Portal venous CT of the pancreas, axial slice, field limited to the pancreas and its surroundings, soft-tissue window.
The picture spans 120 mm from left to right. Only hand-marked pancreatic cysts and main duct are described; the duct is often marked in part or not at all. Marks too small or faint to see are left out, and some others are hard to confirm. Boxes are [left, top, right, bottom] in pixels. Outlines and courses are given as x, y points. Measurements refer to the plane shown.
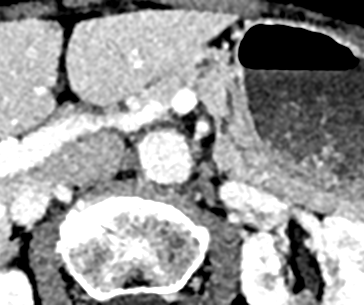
A cystic lesion is seen in the pancreas; it measures about 5 mm here. The distance from it to the main pancreatic duct is about 3 mm. The main pancreatic duct meets this plane in three places, 2 to 4 mm in caliber. Cyst: (224, 124). First duct segment at (205, 62). Course of the second duct segment: 229,97 230,105. Course of the third duct segment: 234,143 249,164.